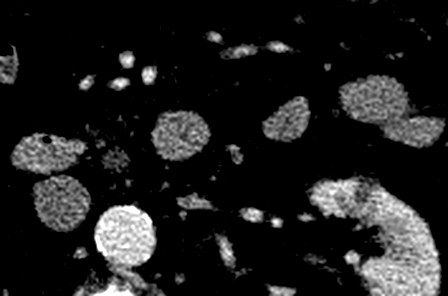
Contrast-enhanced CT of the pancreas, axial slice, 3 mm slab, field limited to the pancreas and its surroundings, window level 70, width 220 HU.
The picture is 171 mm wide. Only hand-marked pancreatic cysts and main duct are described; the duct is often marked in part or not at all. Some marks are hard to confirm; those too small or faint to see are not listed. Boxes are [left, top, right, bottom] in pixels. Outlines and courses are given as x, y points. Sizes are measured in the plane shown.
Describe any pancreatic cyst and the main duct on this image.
There is a pancreatic cyst, measuring about 1.2 x 1.1 cm on this slice. Cyst at [100, 146, 131, 174].